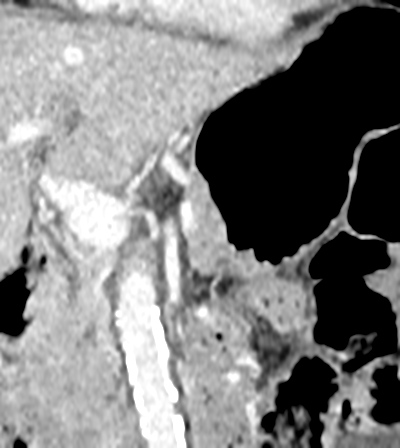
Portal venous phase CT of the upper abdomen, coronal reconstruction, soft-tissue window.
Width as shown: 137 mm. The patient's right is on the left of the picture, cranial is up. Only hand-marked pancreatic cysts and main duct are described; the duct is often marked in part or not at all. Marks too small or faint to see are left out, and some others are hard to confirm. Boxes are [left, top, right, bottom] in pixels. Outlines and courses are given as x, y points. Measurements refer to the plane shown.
On this image: The main pancreatic duct is cut across, about 3 mm in caliber. Main duct at (89, 331).
IMPRESSION: Main pancreatic duct up to about 3 mm in this view.